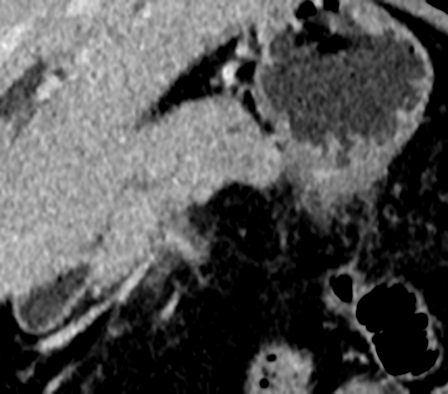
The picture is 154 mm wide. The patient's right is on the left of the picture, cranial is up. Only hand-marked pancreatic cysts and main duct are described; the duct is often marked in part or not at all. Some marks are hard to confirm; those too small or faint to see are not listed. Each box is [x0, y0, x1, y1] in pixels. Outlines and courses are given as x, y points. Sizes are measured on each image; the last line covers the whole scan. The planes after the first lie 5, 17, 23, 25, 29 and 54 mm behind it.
Portal venous phase CT of the upper abdomen, series of 7 coronal images, anterior to posterior, soft-tissue window.
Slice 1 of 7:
No pancreatic cyst is seen on this plane. The main duct is cut in two separate segments on this plane, about 2 mm in caliber. Position of the first duct segment: (144, 186). Second duct segment: (231, 131).
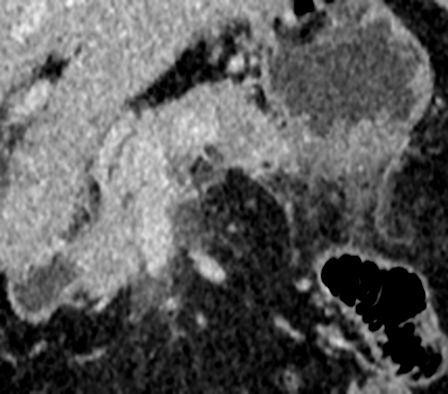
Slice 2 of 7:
Pancreatic cyst, about 4 mm in this plane. The main duct is cut in two separate segments on this plane, about 3 mm in caliber. Cyst: (266, 164). Position of the first duct segment: (129, 196). Second duct segment at (249, 128).
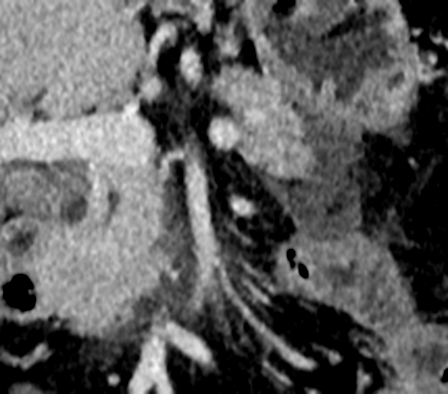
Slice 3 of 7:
This plane does not pass through a cyst. The main duct can be followed for about 12 mm on this plane, about 4 mm in diameter. The main duct runs through 108,218 112,195.
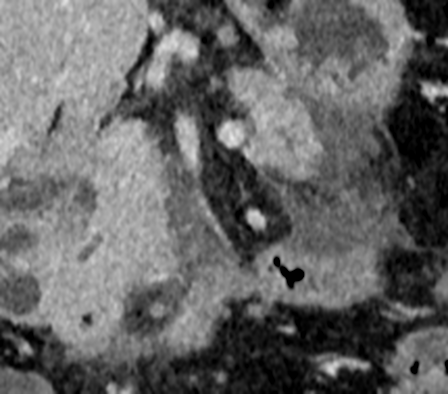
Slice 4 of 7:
There is a pancreatic cyst, measuring about 5 mm on this plane. The main pancreatic duct meets this plane in two places, about 4 mm in caliber. Cyst: [83, 313, 91, 326]. Course of the first duct segment: 82,258 97,239. Position of the second duct segment: (288, 140).
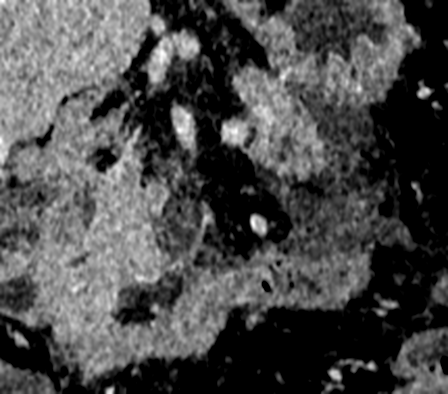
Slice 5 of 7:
There is a pancreatic cyst, measuring about 4 mm on this plane. The main duct is cut in two separate segments on this plane, about 4 mm in diameter. Cyst at (281, 156). First duct segment at (75, 262). Position of the second duct segment: (287, 143).
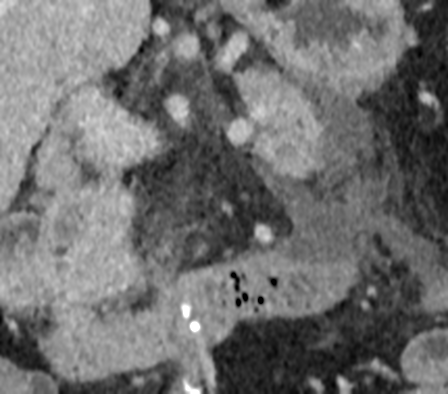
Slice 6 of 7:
Pancreatic cyst, about 5 mm in this plane. Cyst: (61, 249).
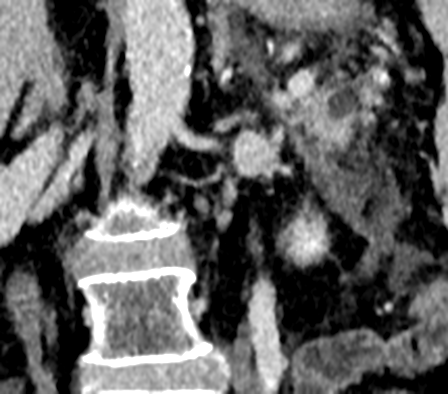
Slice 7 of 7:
This plane shows a cyst in the pancreas, about 14 by 9 mm. It measures about 5 HU, against about 65 HU in the tissue around it. Cyst at [327, 84, 360, 119].
Summary: Five cystic lesions of the pancreas, the largest 17 mm. The main duct measures up to about 4 mm.